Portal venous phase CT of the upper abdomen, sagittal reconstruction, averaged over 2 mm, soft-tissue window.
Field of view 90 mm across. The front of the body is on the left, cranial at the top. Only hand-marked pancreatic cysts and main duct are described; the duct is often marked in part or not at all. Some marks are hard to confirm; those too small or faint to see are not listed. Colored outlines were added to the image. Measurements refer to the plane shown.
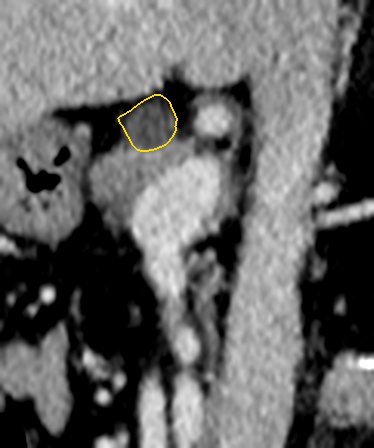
FINDINGS: The structure outlined in yellow is a cystic lesion of the pancreas. This plane shows a cyst in the pancreas, about 14 x 13 mm. Its attenuation is about 15 HU.
Summary: Pancreatic cyst.